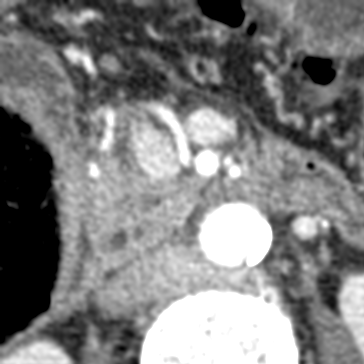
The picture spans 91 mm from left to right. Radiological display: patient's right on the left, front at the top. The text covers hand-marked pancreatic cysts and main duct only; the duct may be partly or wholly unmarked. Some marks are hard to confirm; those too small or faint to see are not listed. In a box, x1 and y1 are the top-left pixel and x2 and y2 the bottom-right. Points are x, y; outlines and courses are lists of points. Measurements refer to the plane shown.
Abdominal CT, portal venous phase, axial slice, averaged over 3 mm, field limited to the pancreas and its surroundings, soft-tissue window.
FINDINGS: One pancreatic cyst appears as two separate parts on this slice. They are listed from left to right on the picture. The first is about 4 mm. The second measures about 5 mm. The main pancreatic duct is cut across, about 3 mm wide. Position of the first part: (127, 202). Second part at x1=139 y1=193 x2=159 y2=209. Position of the main duct: (137, 233).
IMPRESSION: Cyst in the pancreas. Main pancreatic duct up to about 3 mm in this view.